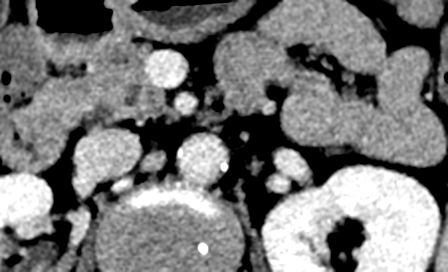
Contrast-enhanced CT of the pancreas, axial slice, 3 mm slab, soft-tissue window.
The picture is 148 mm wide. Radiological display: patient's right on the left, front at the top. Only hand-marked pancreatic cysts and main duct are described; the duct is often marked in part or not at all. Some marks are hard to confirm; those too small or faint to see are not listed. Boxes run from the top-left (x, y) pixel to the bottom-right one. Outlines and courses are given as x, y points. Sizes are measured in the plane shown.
FINDINGS: This slice does not pass through a cyst. The main pancreatic duct is cut across, about 4 mm in caliber. Main duct: (130, 100).
Impression: Main duct up to about 4 mm wide where seen.